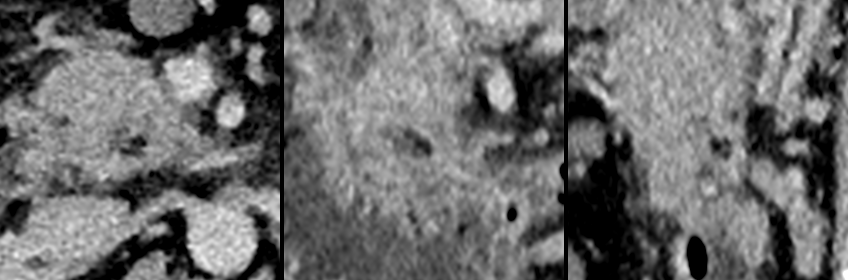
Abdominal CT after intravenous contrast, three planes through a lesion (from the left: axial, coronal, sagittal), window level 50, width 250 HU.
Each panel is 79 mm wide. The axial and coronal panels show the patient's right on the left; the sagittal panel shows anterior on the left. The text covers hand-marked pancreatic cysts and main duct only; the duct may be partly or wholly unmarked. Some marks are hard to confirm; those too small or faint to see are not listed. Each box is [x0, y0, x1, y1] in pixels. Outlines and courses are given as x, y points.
Pancreatic cyst, seen in three planes. Dimensions on these planes: 8 (transverse) x 5 (AP) x 7 (craniocaudal) mm. One further cyst is also in view. Position of the cyst on the axial panel: [120, 136, 146, 154]. The edge of the cyst on the coronal panel runs through 407,129 411,129 428,142 430,146 428,153 415,153 413,151 411,145 404,137. Cyst on the sagittal panel at [711, 138, 728, 158].